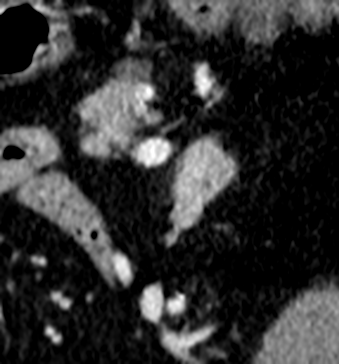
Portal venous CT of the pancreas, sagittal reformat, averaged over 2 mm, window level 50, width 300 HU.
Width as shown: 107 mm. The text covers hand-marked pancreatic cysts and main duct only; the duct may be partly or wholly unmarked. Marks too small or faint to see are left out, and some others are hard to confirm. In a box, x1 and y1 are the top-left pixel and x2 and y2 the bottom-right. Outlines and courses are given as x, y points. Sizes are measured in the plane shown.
A cystic lesion is seen in the pancreas; it measures about 12 by 7 mm here. Cyst: x1=114 y1=58 x2=151 y2=83.